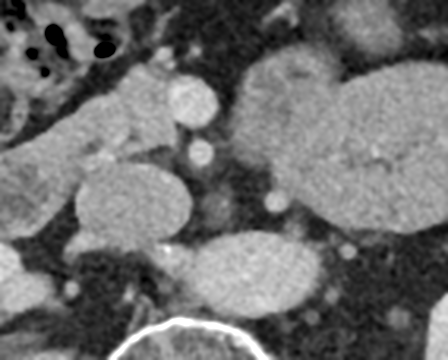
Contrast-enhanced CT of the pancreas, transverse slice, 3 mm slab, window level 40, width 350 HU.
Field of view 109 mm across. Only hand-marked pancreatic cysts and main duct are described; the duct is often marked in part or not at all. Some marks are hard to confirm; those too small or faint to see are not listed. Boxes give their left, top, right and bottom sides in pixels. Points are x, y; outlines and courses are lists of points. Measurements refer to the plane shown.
No pancreatic cyst is seen on this slice. The main pancreatic duct is cut across, about 2 mm in caliber. Main duct: (133, 135).